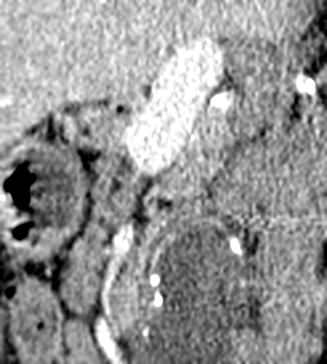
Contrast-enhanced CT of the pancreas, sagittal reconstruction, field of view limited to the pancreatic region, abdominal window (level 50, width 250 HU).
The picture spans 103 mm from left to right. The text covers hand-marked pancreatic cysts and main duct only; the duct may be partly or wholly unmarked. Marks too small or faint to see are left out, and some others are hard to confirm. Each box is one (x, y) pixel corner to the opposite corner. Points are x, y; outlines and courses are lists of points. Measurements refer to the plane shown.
- Cysts: A cystic lesion is seen in the pancreas; it measures about 6 x 4 mm here.
- Position: Position of the cyst: (78, 121) to (89, 136).
- Impression: 6 mm cystic lesion in the pancreas.